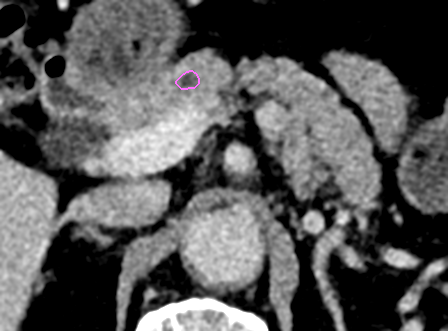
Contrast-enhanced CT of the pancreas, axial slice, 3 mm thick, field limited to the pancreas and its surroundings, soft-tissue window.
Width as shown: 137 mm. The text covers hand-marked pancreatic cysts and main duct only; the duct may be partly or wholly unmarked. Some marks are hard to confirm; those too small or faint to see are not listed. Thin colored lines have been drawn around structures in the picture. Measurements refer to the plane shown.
Description: The pink outline marks the main pancreatic duct. No pancreatic cyst is seen on this slice. The main duct crosses this plane, about 5 mm in caliber.
Summary: Main duct up to about 5 mm wide where seen.